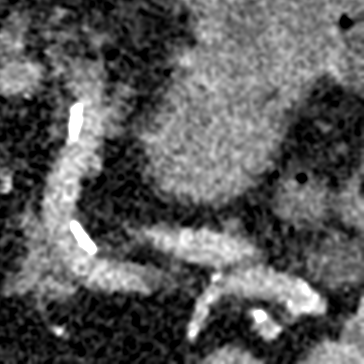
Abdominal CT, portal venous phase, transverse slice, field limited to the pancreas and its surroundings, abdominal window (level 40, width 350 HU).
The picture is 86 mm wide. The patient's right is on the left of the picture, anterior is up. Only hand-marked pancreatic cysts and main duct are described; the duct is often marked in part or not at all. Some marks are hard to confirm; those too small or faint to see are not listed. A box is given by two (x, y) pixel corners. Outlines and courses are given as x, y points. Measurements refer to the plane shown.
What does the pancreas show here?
This slice shows a cyst in the pancreas, about 11 x 9 mm. The picture's edge cuts through it. It measures about 5 HU. Cyst at (327, 237)-(363, 280).